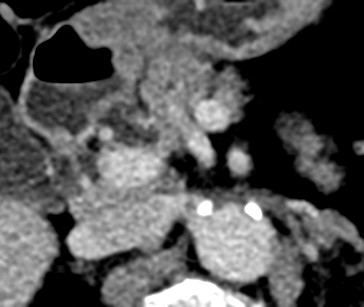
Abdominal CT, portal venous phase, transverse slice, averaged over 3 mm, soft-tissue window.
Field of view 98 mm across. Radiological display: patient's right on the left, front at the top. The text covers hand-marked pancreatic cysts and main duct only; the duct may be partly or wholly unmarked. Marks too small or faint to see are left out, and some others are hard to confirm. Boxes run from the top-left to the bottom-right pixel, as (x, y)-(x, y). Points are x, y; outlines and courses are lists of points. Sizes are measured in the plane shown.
FINDINGS: Pancreatic cyst, about 17 x 8 mm in this plane. It measures about 15 HU. Outline of the cyst: (115, 105) (120, 107) (127, 119) (144, 127) (153, 128) (158, 133) (155, 143) (146, 145) (138, 141) (127, 143) (116, 140) (112, 130) (99, 122) (104, 112).
Impression: Cyst in the pancreas.